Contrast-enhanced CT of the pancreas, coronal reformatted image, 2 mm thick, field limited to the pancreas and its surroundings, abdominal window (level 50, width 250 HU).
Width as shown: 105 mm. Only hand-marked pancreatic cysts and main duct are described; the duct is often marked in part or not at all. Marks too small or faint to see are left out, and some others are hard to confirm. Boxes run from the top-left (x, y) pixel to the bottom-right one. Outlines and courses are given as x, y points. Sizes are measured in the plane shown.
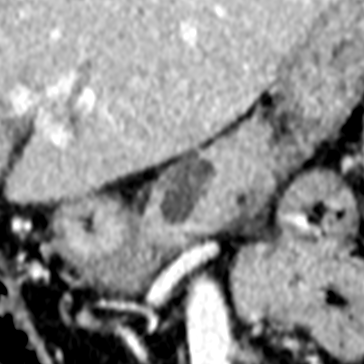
A cystic lesion is seen in the pancreas; it measures about 22 x 13 mm here. Its attenuation is about 20 HU. Position of the cyst: (158, 152) to (213, 224).